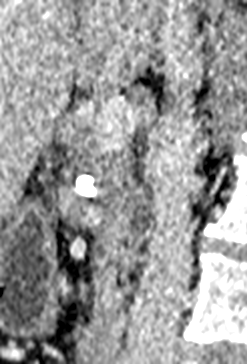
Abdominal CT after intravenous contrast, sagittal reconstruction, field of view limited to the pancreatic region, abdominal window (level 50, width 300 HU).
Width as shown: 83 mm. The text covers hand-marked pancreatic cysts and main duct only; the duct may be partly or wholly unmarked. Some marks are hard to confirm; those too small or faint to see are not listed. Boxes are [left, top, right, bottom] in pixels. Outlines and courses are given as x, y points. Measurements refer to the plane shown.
This plane shows a cyst in the pancreas, about 8 mm. Its attenuation is about 30 HU. Outline of the cyst: 136,208 143,208 150,215 149,225 143,231 133,228 129,222 133,210.